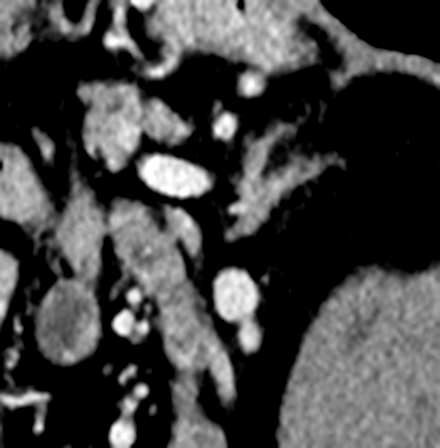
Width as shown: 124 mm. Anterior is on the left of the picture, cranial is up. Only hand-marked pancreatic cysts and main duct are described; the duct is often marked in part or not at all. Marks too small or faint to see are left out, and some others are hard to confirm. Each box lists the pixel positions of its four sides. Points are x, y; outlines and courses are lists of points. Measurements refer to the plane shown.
Abdominal CT, portal venous phase, sagittal reformat, 2 mm slab, abdominal window (level 50, width 250 HU).
- Cysts: This plane does not pass through a cyst.
- Main duct: The main duct crosses this plane, about 3 mm wide.
- Position: Main duct at (117, 105).
- Impression: Main duct up to about 3 mm wide where seen.